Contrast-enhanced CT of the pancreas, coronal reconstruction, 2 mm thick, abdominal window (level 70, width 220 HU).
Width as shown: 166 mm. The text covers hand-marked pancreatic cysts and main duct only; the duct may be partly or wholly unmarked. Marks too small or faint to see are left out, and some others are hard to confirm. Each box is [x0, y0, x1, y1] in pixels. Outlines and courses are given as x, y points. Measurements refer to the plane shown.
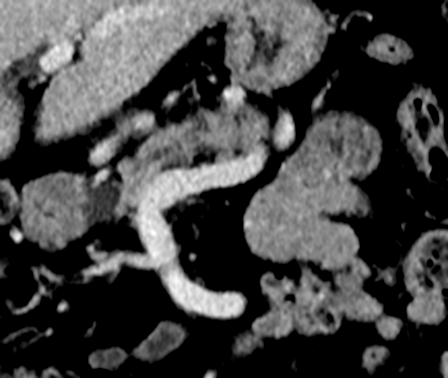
{"cysts": "Two pancreatic cystic lesions are seen on this plane. From left to right on the picture: The first measures about 1.7 x 1.1 cm. The second measures about 6 by 4 mm.", "measurements": "The first measures about 10 HU.", "main duct": "The main duct is cut in two separate segments on this plane, about 3 mm in diameter.", "position": "Position of the first cyst: [82, 182, 119, 221]. Position of the second cyst: [194, 113, 206, 127]. Course of the first duct segment: 155,156 168,149. Second duct segment at (238, 144).", "impression": "Two cystic lesions of the pancreas on this image. Main duct up to about 3 mm wide where seen."}